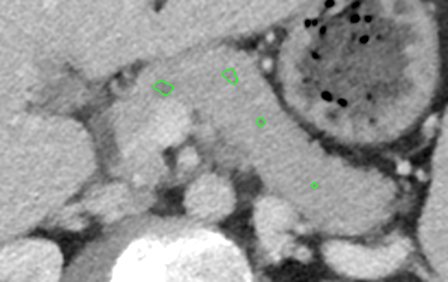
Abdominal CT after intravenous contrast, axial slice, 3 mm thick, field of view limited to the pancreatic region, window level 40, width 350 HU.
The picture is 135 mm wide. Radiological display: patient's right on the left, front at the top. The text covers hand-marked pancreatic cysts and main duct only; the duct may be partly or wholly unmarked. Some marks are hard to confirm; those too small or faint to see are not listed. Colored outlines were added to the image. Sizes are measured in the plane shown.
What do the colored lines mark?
The structure outlined in green is the main pancreatic duct. This slice does not pass through a cyst. The main duct is cut in two separate segments on this slice, about 3 mm wide.